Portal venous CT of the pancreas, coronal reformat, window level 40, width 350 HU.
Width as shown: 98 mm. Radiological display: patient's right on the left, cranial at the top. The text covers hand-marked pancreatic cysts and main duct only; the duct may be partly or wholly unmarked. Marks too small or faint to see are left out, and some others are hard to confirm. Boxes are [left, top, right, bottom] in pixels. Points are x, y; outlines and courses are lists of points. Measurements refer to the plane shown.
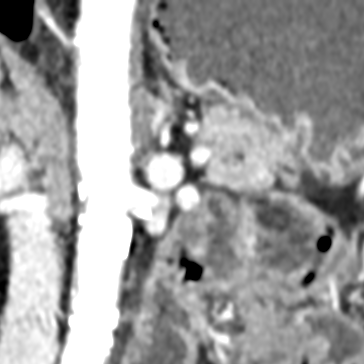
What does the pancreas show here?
A cyst is seen in the pancreas; it measures about 6 x 4 mm here. The main duct crosses this plane, about 2 mm in diameter. Position of the cyst: [224, 148, 244, 164]. Main duct at (246, 139).